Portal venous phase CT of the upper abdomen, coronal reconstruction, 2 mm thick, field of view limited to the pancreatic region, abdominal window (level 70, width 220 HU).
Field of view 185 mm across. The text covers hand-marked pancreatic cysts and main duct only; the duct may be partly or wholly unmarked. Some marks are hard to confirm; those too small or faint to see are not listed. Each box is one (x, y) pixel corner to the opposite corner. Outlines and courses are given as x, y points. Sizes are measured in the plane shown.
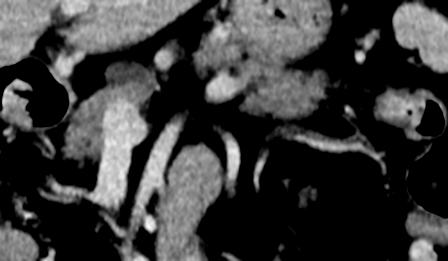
Findings: There is a pancreatic cystic lesion, measuring about 15 by 11 mm on this plane. Its attenuation is about 20 HU. Cyst at (106, 58) to (140, 84).
Impression: Cystic lesion in the pancreas.